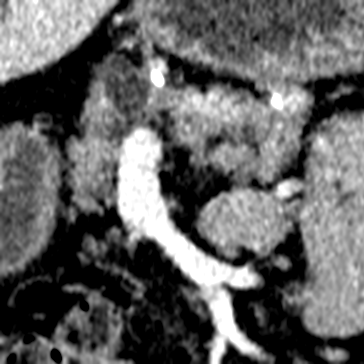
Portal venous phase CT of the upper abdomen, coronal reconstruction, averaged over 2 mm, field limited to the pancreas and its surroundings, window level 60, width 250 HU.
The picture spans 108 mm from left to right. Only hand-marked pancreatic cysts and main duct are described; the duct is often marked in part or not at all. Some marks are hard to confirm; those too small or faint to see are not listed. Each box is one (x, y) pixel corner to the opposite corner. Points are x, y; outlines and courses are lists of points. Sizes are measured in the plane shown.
- Cysts: This plane shows a cystic lesion in the pancreas, about 20 by 14 mm.
- Measurements: Its attenuation is about 10 HU.
- Position: Outline of the cyst: 113,53 124,54 130,58 138,68 138,75 149,82 146,103 143,107 128,116 118,114 115,111 104,80 101,76 92,71 94,64.
- Impression: 20 mm cystic lesion in the pancreas.